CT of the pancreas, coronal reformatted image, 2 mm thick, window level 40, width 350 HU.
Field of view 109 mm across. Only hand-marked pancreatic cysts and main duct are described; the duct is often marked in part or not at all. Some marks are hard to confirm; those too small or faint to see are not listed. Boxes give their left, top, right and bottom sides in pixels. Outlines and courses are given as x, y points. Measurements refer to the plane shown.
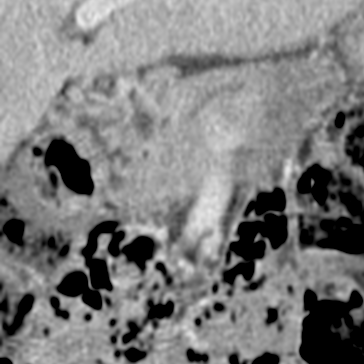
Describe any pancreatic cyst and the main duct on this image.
A cystic lesion is seen in the pancreas; it measures about 9 x 7 mm here. It measures about 10 HU, against about 85 HU in the tissue around it. The main duct is cut in two separate segments on this plane, about 3 mm wide. Outline of the cyst: (136, 110) (146, 113) (154, 120) (152, 133) (149, 136) (141, 137) (135, 131) (132, 124) (132, 116). Course of the first duct segment: (193, 113) (204, 100). Second duct segment at (233, 86).